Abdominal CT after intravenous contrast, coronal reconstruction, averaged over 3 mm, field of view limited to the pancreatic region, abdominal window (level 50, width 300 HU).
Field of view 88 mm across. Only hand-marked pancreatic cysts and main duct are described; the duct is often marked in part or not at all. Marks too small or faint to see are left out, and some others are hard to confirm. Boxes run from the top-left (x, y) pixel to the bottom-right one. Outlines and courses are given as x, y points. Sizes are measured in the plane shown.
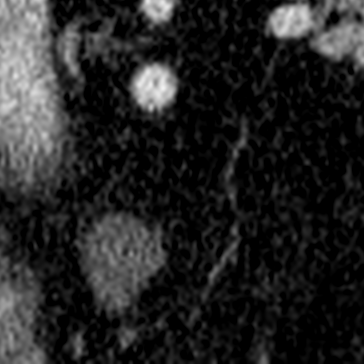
{"cysts": "A cystic lesion is seen in the pancreas; it measures about 26 by 21 mm here.", "measurements": "Its attenuation is about 0 HU.", "position": "Outline of the cyst: 107,211 125,211 154,226 163,233 166,250 164,266 143,289 136,300 135,307 123,317 107,314 94,304 93,291 82,270 76,242.", "impression": "Cystic lesion in the pancreas."}